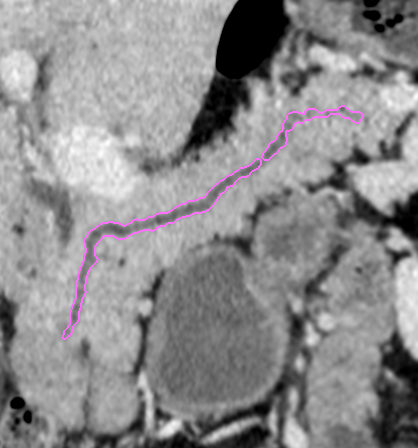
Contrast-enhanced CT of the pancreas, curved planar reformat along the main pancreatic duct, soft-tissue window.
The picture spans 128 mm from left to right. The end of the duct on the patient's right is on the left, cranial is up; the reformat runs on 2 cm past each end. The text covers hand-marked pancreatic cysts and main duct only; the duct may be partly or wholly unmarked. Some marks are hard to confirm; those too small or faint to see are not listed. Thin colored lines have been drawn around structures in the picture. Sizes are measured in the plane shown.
FINDINGS: The pink outline marks the main pancreatic duct. The main pancreatic duct can be followed for about 90 mm in one stretch, and one shorter segment is also cut; it is about 3 mm in caliber.
Conclusion: Main duct up to about 3 mm wide where seen.